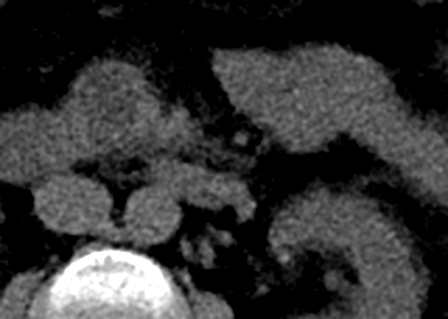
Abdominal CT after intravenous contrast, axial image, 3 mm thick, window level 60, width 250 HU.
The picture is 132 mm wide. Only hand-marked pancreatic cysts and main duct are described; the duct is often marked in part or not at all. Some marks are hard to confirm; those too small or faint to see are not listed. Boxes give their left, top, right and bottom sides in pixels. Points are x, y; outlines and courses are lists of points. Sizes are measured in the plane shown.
{"cysts": "Pancreatic cystic lesion, about 2.0 x 1.6 cm in this plane.", "measurements": "It measures about 5 HU.", "position": "Outline of the cyst: (97, 71) (116, 71) (125, 76) (133, 86) (138, 96) (137, 106) (139, 109) (139, 117) (136, 122) (120, 129) (105, 128) (81, 112) (78, 96) (79, 88).", "impression": "Cystic lesion in the pancreas."}